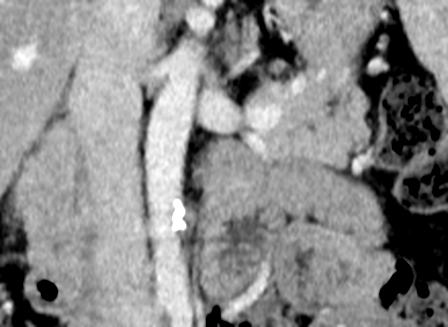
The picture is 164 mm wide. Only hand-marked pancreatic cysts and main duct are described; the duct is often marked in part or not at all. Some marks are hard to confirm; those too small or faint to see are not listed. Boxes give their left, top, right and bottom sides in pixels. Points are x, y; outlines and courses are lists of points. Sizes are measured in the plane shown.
Portal venous CT of the pancreas, coronal reconstruction, averaged over 2 mm, window level 60, width 250 HU.
Findings: This plane does not pass through a cyst. The main pancreatic duct is cut across, about 3 mm in caliber. Main duct at (310, 126).
Conclusion: Main pancreatic duct up to about 3 mm in this view.